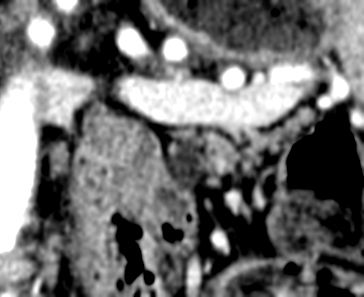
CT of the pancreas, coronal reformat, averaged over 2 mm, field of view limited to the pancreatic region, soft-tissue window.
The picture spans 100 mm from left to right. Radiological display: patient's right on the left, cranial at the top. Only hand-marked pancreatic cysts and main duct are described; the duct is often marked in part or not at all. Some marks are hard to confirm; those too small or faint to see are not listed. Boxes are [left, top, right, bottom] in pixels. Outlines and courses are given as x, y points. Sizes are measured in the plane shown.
Description: One pancreatic cystic lesion appears as two separate parts on this plane. They are listed from left to right, the upper first where one lies above another. The first measures about 8 x 6 mm. The second measures about 6 x 3 mm. The first and second lie within 3 mm of each other; together they span about 13 x 8 mm. First part: [172, 142, 198, 164]. Position of the second part: [183, 169, 198, 185].
IMPRESSION: Pancreatic cystic lesion.